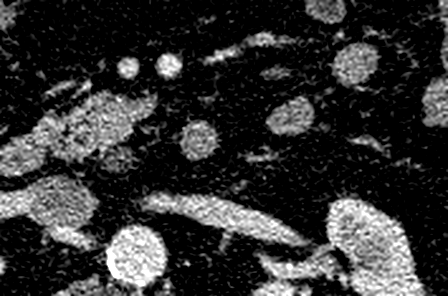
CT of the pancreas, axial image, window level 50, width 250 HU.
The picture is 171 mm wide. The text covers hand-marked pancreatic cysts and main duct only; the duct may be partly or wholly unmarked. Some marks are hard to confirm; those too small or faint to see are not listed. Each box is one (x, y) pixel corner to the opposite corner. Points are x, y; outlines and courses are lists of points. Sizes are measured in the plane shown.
Description: Pancreatic cystic lesion, about 1.4 x 1.1 cm in this plane. Cyst: (102, 146) to (137, 174).
Summary: Cystic lesion in the pancreas.